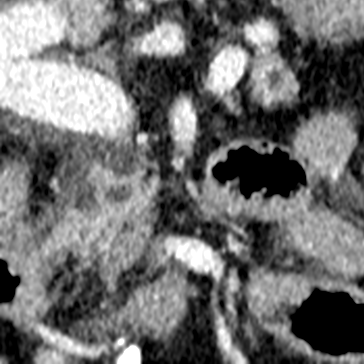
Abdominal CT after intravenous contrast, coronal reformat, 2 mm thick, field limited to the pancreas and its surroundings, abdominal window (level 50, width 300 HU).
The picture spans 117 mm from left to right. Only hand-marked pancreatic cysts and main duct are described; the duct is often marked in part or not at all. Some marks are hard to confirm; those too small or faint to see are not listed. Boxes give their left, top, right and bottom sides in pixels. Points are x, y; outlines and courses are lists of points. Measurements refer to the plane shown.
Findings: Four cystic areas are seen in the pancreas on this plane. From left to right on the picture: The first is about 8 x 5 mm. The second measures about 16 by 10 mm. The third measures about 8 by 6 mm. The fourth measures about 6 by 3 mm. The first, second and third are parts of one lesion that join on other planes. The attenuation of the second is about 20 HU. The edge of the first area runs through (43, 219) (56, 219) (56, 222) (50, 227) (45, 236) (39, 236) (35, 231) (38, 223). Outline of the second area: (63, 174) (83, 174) (93, 179) (91, 184) (94, 189) (96, 204) (92, 210) (77, 210) (73, 206) (71, 200) (74, 193) (65, 193) (58, 189) (58, 176). The edge of the third area runs through (117, 186) (126, 187) (129, 191) (129, 197) (124, 201) (113, 205) (105, 198) (104, 194) (107, 190). Position of the fourth area: left=269, top=69, right=278, bottom=86.
IMPRESSION: Two cystic lesions of the pancreas on this image.